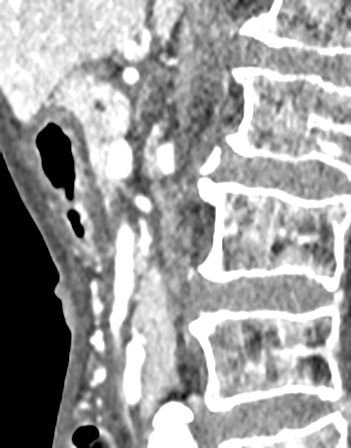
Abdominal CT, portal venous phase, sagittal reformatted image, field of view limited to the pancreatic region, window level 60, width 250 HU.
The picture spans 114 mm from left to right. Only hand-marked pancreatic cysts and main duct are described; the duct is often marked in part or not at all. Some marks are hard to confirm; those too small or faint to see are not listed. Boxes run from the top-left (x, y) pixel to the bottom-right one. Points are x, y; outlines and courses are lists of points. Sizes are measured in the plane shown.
This plane does not pass through a cyst. The main pancreatic duct is cut across, about 3 mm in caliber. Main duct: (98, 104).